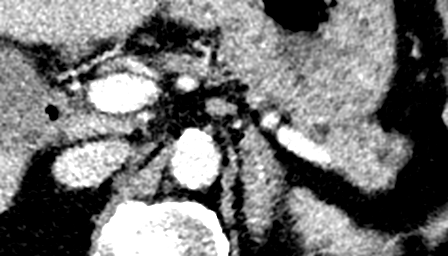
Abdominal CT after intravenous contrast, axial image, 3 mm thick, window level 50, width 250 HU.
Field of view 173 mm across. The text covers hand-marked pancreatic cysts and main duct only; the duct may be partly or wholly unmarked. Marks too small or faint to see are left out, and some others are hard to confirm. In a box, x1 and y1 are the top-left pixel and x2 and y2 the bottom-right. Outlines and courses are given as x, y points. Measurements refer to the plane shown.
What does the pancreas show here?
Pancreatic cyst, about 6 by 4 mm in this plane. Cyst: x1=377 y1=149 x2=389 y2=161.